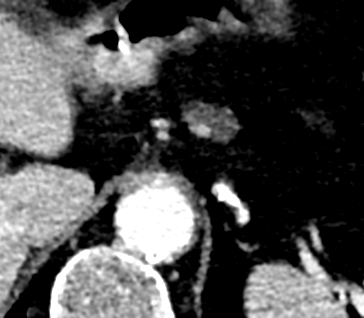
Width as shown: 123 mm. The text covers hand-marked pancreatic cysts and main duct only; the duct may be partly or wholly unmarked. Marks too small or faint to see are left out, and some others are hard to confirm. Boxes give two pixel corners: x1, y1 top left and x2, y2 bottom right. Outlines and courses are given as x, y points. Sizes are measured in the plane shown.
CT of the pancreas, axial slice, abdominal window (level 50, width 250 HU).
There is a pancreatic cyst, measuring about 20 by 11 mm on this slice. It measures about 10 HU. Cyst at x1=184 y1=103 x2=236 y2=142.